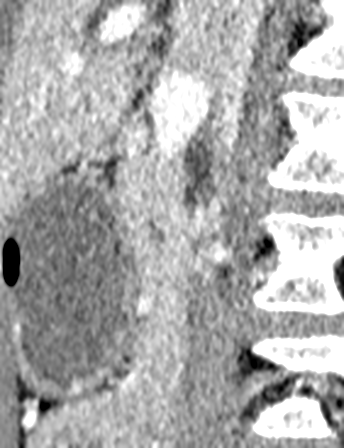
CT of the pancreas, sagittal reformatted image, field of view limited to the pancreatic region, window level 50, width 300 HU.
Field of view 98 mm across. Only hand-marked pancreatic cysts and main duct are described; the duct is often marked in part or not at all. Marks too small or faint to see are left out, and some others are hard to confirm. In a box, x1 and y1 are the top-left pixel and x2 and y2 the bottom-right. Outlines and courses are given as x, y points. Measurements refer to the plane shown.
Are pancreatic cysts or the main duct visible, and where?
There is a pancreatic cyst, measuring about 5 mm on this plane. It comes within 1 mm of the main duct here. The main pancreatic duct is cut across, about 2 mm in diameter. Position of the cyst: x1=149 y1=222 x2=161 y2=239. Main duct: (161, 239).